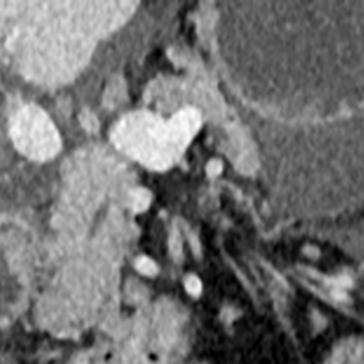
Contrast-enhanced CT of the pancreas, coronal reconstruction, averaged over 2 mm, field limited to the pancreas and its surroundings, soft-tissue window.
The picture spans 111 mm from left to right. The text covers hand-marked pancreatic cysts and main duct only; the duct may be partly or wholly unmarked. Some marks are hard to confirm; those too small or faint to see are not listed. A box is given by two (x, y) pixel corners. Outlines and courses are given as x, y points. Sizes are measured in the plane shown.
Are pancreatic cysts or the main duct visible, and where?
This plane shows a cyst in the pancreas, about 4 mm. The main duct crosses this plane, about 4 mm in caliber. Cyst: (218, 136). Position of the main duct: (100, 214).